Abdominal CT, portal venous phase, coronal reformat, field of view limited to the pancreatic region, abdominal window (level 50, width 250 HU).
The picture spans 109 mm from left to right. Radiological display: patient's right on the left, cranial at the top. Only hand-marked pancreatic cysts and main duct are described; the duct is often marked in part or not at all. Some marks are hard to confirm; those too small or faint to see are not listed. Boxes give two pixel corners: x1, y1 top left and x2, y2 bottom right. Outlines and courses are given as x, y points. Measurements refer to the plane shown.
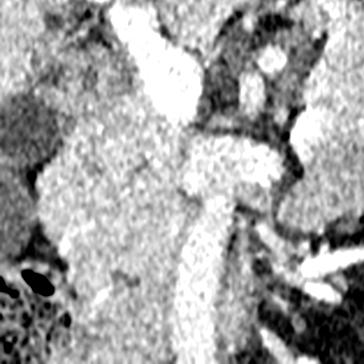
- Main duct: The main pancreatic duct meets this plane in two places, about 2 mm wide.
- Position: Course of the first duct segment: 141,167 144,161. Second duct segment: (361, 61).
- Impression: Main duct up to about 2 mm wide where seen.